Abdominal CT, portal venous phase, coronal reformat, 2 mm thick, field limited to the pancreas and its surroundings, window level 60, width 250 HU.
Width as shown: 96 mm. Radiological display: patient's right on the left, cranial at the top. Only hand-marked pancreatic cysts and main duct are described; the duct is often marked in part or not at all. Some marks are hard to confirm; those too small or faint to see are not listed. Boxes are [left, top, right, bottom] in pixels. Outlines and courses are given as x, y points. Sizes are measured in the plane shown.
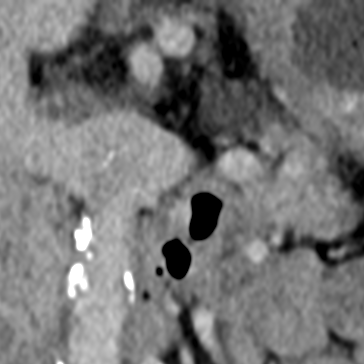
Findings: Pancreatic cyst, about 20 x 17 mm in this plane. Its attenuation is about 5 HU. Outline of the cyst: 208,75 220,75 226,80 252,78 263,86 271,106 262,110 257,122 257,131 247,133 225,131 204,121 199,105 201,97 200,85 202,79.
Conclusion: Cyst in the pancreas.